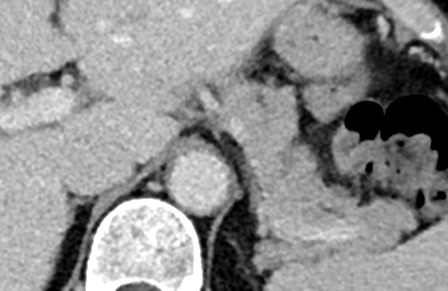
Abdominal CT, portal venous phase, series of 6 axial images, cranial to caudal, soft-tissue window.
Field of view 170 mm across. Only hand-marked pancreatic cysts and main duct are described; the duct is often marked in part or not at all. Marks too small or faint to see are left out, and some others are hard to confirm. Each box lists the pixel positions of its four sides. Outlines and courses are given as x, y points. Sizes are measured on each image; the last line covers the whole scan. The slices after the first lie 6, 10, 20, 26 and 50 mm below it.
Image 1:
This slice does not pass through a cyst. The main pancreatic duct is cut across, about 4 mm wide. Main duct at (259, 97).
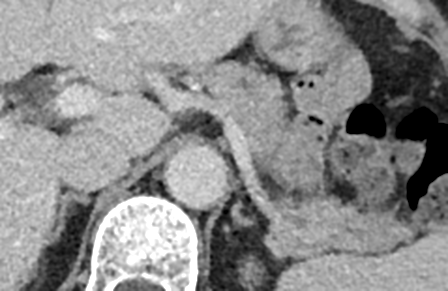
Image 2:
No pancreatic cyst is seen on this slice. The main duct crosses this plane, about 4 mm in diameter. Main duct at (242, 82).
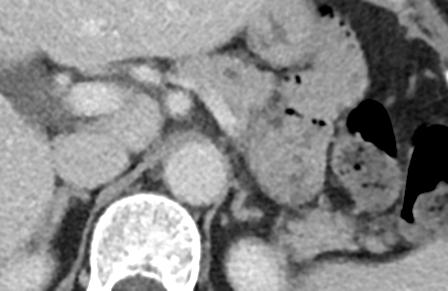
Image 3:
No pancreatic cyst is seen on this slice. The main duct crosses this plane, about 4 mm in caliber. Main duct: (230, 73).
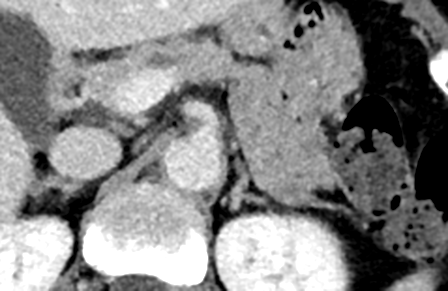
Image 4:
This slice does not pass through a cyst. The main pancreatic duct is cut across, about 5 mm in caliber. Position of the main duct: (157, 59).
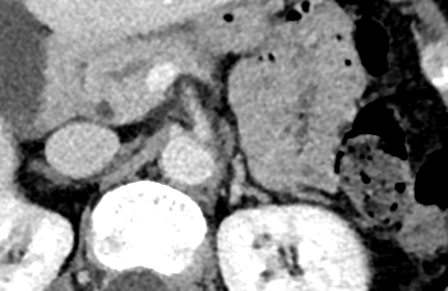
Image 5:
This slice does not pass through a cyst. The main pancreatic duct runs in this plane for about 15 mm, about 4 mm in caliber. The main duct runs through (115, 75) (142, 63).
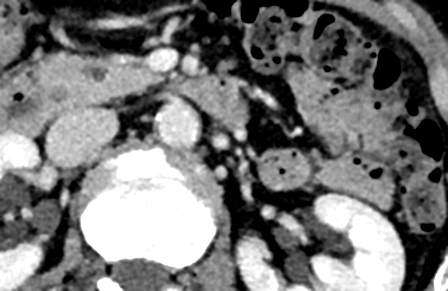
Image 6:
There is a pancreatic cyst, measuring about 10 by 5 mm on this slice. Cyst at left=81, top=66, right=106, bottom=81.
Summary: One cyst in the pancreas, 12 mm. Main pancreatic duct up to about 5 mm.